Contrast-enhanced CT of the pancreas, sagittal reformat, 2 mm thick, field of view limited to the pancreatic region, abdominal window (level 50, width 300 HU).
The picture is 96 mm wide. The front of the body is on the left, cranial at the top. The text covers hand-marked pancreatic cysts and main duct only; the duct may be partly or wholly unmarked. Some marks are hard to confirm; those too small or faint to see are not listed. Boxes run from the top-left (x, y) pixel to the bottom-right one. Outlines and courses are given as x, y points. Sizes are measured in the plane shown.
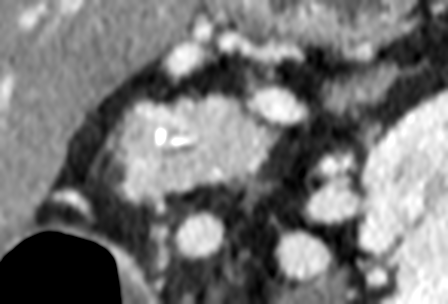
{"cysts": "This plane does not pass through a cyst.", "main duct": "The main pancreatic duct is cut across, about 2 mm in diameter.", "position": "Main duct: (171, 153).", "impression": "Main duct up to about 2 mm wide where seen."}